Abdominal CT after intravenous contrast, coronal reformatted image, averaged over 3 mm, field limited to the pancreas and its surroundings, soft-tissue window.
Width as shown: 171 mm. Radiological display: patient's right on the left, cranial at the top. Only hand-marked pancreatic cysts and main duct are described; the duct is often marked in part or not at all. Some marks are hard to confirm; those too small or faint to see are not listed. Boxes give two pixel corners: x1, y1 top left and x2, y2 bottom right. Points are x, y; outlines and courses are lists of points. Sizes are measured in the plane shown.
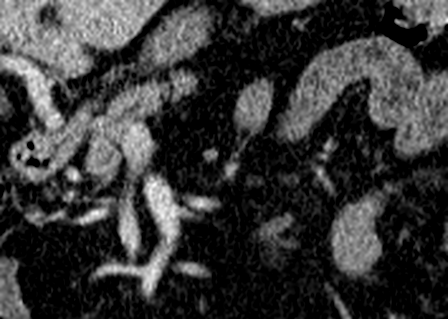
No pancreatic cyst is seen on this plane. The main pancreatic duct is cut across, about 2 mm in caliber. Main duct: (129, 109).